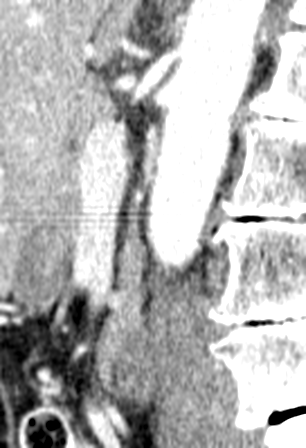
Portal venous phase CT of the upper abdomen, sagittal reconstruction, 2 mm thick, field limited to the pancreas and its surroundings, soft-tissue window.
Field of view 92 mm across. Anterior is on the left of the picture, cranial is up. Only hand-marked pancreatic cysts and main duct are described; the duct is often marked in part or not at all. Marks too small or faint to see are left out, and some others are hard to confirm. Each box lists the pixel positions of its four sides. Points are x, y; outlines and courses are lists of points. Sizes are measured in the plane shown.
{"cysts": "This plane does not pass through a cyst.", "main duct": "The main duct crosses this plane, about 3 mm wide.", "position": "Main duct at (72, 143).", "impression": "Main duct up to about 3 mm wide where seen."}